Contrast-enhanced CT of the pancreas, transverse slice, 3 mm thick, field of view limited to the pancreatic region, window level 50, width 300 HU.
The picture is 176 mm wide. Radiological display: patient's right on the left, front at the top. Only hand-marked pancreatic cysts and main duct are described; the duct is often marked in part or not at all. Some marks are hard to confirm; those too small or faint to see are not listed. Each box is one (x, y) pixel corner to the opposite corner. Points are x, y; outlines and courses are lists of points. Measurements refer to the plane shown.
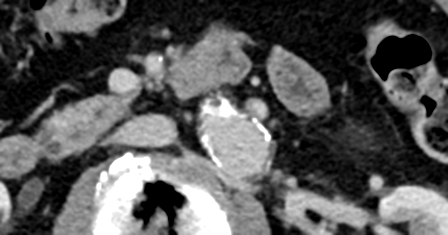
This slice does not pass through a cyst. The main pancreatic duct is cut across, about 3 mm in caliber. Main duct: (77, 134).